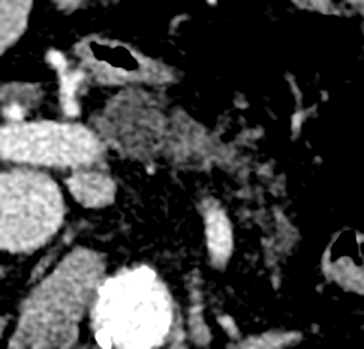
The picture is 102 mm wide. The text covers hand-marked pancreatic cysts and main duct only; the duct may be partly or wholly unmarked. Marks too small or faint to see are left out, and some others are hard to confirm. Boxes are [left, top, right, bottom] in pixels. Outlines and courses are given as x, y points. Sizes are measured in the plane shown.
Portal venous CT of the pancreas, axial image, 3 mm slab, field of view limited to the pancreatic region, abdominal window (level 50, width 250 HU).
A cystic lesion is seen in the pancreas; it measures about 20 x 15 mm here. Its attenuation is about 5 HU. The edge of the cyst runs through 128,91 138,91 145,94 156,109 158,121 156,128 159,143 145,157 132,157 127,155 112,138 106,125 106,113 113,100 118,94.